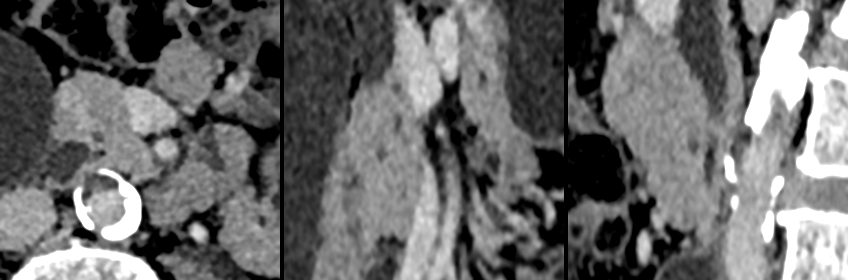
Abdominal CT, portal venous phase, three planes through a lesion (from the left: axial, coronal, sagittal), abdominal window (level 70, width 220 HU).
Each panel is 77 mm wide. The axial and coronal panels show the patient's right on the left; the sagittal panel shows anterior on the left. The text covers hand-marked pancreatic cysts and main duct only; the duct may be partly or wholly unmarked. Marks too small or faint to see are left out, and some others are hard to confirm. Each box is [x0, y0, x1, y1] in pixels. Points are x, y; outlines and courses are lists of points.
Findings: The three planes cross in a pancreatic cyst. Dimensions on these planes: 3 (transverse) x 3 (AP) x 5 (craniocaudal) mm. The main pancreatic duct is visible on the axial, coronal and sagittal panels, about 3 mm wide. Position of the cyst on the axial panel: (96, 135). Position of the cyst on the coronal panel: (381, 151). Cyst on the sagittal panel at (692, 144).
Conclusion: Pancreatic cyst, up to 5 mm.